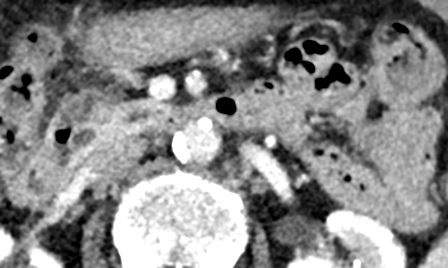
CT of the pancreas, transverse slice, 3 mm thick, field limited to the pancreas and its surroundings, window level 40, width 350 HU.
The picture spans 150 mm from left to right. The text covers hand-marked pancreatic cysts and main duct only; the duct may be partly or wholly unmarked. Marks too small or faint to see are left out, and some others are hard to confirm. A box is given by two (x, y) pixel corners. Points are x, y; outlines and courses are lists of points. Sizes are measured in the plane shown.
One pancreatic cyst appears as two separate parts on this slice. They are listed from left to right on the picture. The first measures about 13 by 7 mm. The second is about 7 x 6 mm. The first and second are under 3 mm apart and together measure about 22 x 8 mm. First part at (61, 98)-(93, 124). Second part: (100, 87)-(119, 106).